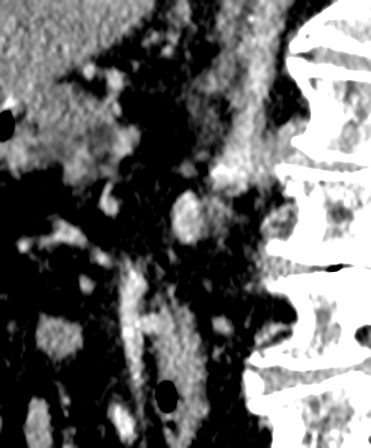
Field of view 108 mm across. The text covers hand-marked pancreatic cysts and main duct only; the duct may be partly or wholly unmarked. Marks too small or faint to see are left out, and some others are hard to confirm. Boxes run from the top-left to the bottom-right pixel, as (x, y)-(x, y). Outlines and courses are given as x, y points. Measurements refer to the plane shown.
Abdominal CT after intravenous contrast, sagittal reconstruction, 2 mm slab, abdominal window (level 60, width 250 HU).
This plane shows a cystic lesion in the pancreas, about 9 by 7 mm. The edge of the cyst runs through (97, 124) (108, 125) (111, 129) (112, 136) (111, 139) (103, 144) (95, 142) (92, 149) (86, 131) (88, 127).